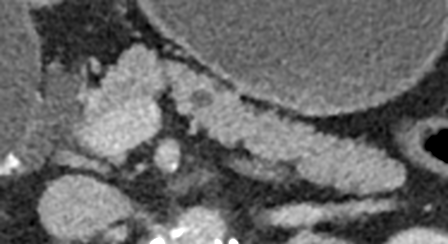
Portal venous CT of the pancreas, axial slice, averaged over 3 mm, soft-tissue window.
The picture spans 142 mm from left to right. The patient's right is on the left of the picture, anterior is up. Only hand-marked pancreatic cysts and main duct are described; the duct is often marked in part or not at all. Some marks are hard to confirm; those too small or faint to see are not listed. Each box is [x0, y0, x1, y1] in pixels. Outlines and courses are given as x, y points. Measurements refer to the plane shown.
- Cysts: There is a pancreatic cyst, measuring about 8 x 6 mm on this slice.
- Main duct: The main duct crosses this plane, about 2 mm in diameter.
- Position: Cyst at [189, 89, 212, 107]. Position of the main duct: (130, 82).
- Impression: Pancreatic cyst. Main duct up to about 2 mm wide where seen.